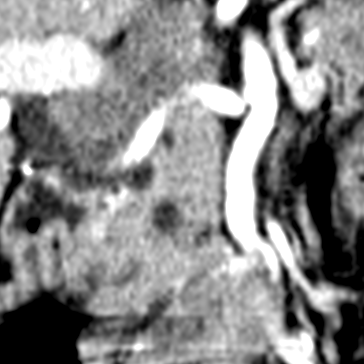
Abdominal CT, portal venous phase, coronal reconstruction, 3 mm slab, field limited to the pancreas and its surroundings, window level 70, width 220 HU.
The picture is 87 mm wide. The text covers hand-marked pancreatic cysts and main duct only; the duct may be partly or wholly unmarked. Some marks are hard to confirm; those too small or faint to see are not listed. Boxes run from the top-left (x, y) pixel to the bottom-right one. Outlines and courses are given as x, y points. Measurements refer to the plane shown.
Pancreatic cystic lesion, about 8 by 7 mm in this plane. The main duct crosses this plane, about 2 mm wide. Position of the cyst: (152, 200) to (180, 234). Main duct: (347, 38).